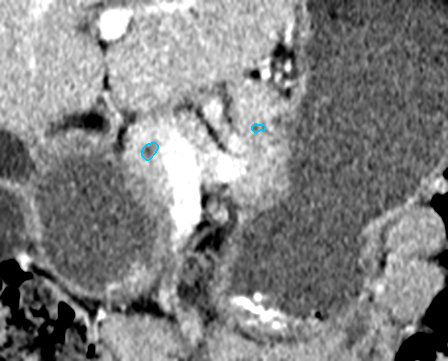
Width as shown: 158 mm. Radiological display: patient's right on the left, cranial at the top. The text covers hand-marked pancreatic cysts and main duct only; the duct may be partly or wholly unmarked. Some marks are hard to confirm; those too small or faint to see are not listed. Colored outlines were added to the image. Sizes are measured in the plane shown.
Abdominal CT, portal venous phase, coronal reformatted image, averaged over 2 mm, field limited to the pancreas and its surroundings, window level 70, width 220 HU.
On this image: The blue outline marks the main pancreatic duct. No pancreatic cyst is seen on this plane. The main pancreatic duct meets this plane in two places, about 3 mm in caliber.
Conclusion: Main duct up to about 3 mm wide where seen.